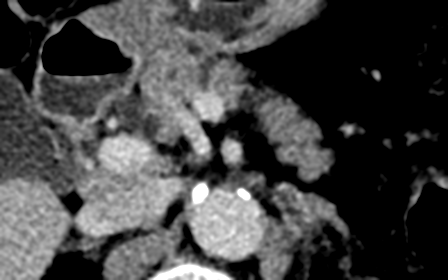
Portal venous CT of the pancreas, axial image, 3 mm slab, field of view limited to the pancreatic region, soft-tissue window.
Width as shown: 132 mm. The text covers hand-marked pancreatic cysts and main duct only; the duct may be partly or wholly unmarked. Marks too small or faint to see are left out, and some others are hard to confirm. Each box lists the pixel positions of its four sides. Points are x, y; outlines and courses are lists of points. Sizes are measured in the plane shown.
This slice shows a cyst in the pancreas, about 1.5 x 1.0 cm. It measures about 15 HU. Cyst: left=114, top=96, right=159, bottom=136.